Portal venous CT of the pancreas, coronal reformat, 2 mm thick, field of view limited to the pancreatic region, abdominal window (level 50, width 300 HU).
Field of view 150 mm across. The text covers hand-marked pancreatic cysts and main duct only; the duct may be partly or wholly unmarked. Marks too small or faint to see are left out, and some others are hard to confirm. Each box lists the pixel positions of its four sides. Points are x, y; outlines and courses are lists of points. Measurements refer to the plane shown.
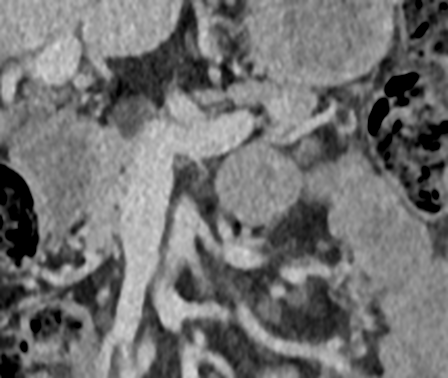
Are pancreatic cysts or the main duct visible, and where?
There is a pancreatic cystic lesion, measuring about 1.4 x 1.2 cm on this plane. It measures about 5 HU. It lies about 9 mm from the main duct. The main duct crosses this plane, about 3 mm in diameter. Cyst at left=114, top=99, right=151, bottom=139. Main duct: (122, 169).